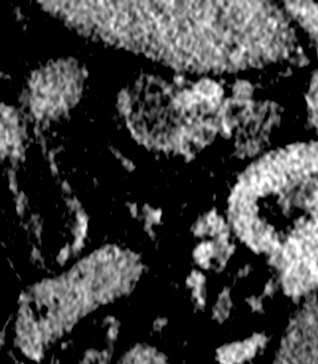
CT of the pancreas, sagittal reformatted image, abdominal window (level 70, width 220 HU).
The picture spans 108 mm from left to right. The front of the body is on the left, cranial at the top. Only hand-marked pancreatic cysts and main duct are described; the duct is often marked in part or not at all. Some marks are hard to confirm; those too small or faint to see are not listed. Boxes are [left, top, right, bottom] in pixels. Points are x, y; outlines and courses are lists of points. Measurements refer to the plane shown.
{"cysts": "This plane shows two cysts in the pancreas. They are listed from left to right on the picture. The first is about 26 by 22 mm. The second measures about 13 by 7 mm.", "measurements": "The attenuation of the first is about 0 HU. The attenuation of the second is about 5 HU.", "position": "The edge of the first cyst runs through 148,75 156,76 165,82 188,82 194,84 191,90 181,93 173,101 178,113 177,123 179,128 159,137 151,137 140,131 129,116 131,99 127,94 119,93 121,86 129,88 133,85 136,79. The edge of the second cyst runs through 242,120 253,120 262,125 268,131 254,139 242,140 237,138 232,135 231,131.", "impression": "Two pancreatic cysts in this view."}